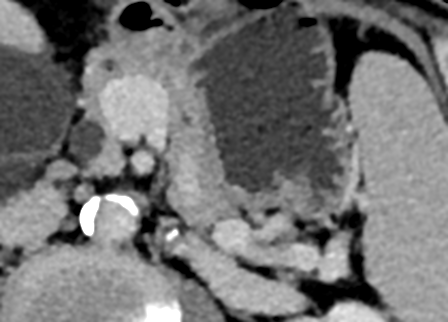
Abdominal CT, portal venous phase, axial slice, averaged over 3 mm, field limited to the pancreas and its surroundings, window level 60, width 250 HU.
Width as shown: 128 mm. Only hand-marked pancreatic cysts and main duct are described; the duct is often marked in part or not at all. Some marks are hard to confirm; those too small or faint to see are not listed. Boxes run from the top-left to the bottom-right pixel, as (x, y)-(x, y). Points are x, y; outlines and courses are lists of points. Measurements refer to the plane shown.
On this image: This slice does not pass through a cyst. The main pancreatic duct meets this plane in two places, 2 to 4 mm in diameter. First duct segment at (109, 64). Position of the second duct segment: (185, 118).
Conclusion: Main pancreatic duct up to about 4 mm in this view.